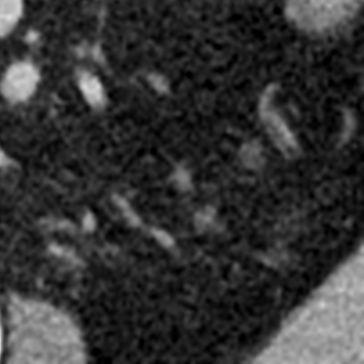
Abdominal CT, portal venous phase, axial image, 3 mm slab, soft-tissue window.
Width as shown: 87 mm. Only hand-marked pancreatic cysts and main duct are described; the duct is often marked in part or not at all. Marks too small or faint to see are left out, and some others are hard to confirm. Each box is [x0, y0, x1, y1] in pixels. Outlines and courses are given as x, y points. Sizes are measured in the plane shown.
FINDINGS: This slice shows a cyst in the pancreas, about 5 mm. Position of the cyst: [265, 248, 284, 264].
Impression: Pancreatic cyst.